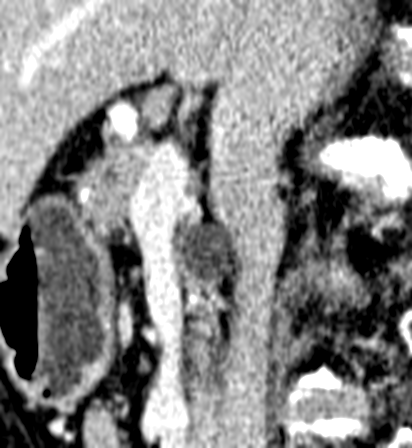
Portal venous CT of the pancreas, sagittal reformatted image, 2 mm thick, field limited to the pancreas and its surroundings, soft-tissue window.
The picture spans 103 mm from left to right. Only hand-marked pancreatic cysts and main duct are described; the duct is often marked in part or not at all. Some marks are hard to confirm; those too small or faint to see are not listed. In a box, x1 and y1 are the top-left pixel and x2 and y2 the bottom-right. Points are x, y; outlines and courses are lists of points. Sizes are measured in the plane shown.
- Cysts: Pancreatic cystic lesion, about 1.6 x 1.4 cm in this plane.
- Measurements: It measures about 10 HU.
- Main duct: The main pancreatic duct is cut across, about 3 mm in diameter.
- Position: Outline of the cyst: 201,224 220,225 229,233 236,249 236,266 219,279 198,279 180,255 180,246 186,237 187,230. Main duct at (110, 175).
- Impression: Cystic lesion in the pancreas. Main duct up to about 3 mm wide where seen.